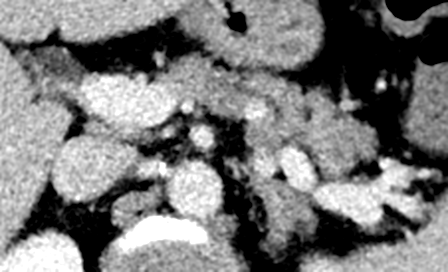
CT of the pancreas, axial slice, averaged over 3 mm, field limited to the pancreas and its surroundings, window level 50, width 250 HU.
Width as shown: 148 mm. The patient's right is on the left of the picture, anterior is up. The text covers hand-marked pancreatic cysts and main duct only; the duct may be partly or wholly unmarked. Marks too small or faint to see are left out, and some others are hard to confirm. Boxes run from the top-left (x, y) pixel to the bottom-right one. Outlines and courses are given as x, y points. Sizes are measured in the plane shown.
- Cysts: No pancreatic cyst is seen on this slice.
- Main duct: A 20 mm stretch of the main pancreatic duct lies in the plane, about 4 mm wide.
- Position: Course of the main duct: 236,87 262,95 278,114.
- Impression: Main pancreatic duct up to about 4 mm in this view.